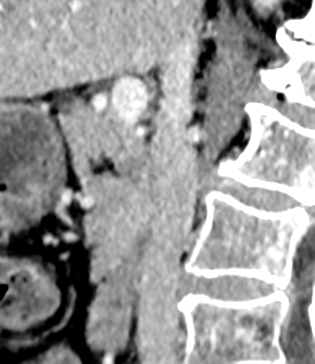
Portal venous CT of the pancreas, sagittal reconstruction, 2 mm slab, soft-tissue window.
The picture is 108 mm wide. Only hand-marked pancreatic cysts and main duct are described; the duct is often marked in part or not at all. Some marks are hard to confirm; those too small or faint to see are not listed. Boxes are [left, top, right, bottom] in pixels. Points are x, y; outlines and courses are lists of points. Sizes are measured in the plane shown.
On this image: Pancreatic cyst, about 10 x 7 mm in this plane. The distance from it to the main pancreatic duct is about 4 mm. The main pancreatic duct is cut across, about 2 mm in diameter. The edge of the cyst runs through 103,155 105,155 113,163 116,171 115,175 108,171 104,171 100,174 92,173 91,164 99,164 102,161. Main duct: (129, 172).
Conclusion: Pancreatic cyst, up to 10 mm. Main pancreatic duct up to about 2 mm in this view.